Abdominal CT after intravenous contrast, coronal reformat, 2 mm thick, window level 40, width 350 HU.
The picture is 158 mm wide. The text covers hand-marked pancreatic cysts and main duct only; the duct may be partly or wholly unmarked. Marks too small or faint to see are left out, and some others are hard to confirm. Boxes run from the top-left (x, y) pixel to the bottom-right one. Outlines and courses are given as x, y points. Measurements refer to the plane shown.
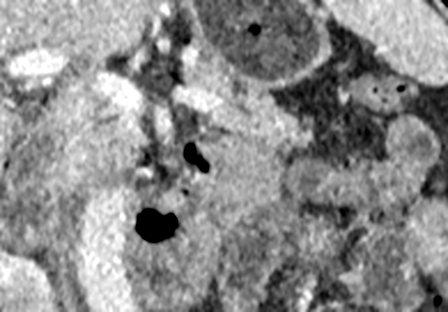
Findings: This plane does not pass through a cyst. The main duct crosses this plane, about 3 mm in caliber. Main duct at (240, 106).
Summary: Main duct up to about 3 mm wide where seen.